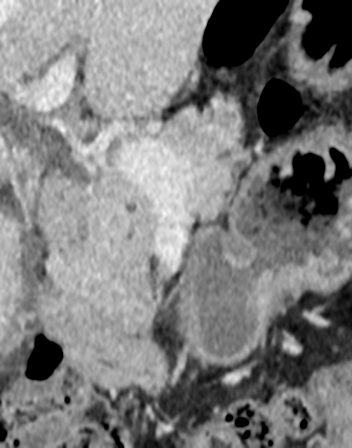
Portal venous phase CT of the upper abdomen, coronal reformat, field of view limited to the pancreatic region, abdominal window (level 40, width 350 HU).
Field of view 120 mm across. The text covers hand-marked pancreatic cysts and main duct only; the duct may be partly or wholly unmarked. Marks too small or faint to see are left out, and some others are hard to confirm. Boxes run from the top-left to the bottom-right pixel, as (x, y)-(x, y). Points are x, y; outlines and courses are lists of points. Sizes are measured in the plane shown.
- Cysts: This plane does not pass through a cyst.
- Main duct: The main pancreatic duct meets this plane in two places, about 3 mm in caliber.
- Position: Position of the first duct segment: (130, 208). Second duct segment at (226, 153).
- Impression: Main pancreatic duct up to about 3 mm in this view.